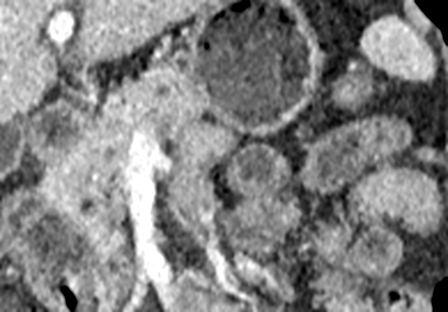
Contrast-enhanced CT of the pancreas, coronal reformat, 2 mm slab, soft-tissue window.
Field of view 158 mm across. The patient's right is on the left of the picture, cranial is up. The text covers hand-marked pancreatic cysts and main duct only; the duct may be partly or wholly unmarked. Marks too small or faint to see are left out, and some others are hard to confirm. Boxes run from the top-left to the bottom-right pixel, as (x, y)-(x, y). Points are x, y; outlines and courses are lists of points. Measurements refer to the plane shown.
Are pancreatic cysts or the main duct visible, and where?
The main duct crosses this plane, about 3 mm in diameter. Main duct: (162, 92).